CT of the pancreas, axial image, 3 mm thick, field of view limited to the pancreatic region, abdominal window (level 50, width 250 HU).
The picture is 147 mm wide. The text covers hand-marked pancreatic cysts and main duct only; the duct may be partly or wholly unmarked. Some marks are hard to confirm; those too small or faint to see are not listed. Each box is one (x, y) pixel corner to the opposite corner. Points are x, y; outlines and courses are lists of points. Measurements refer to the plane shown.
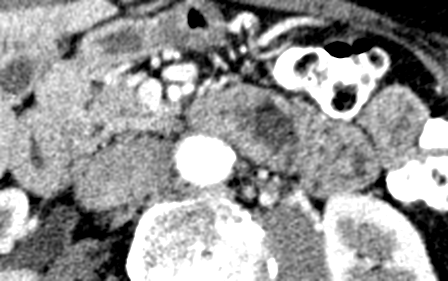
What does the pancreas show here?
This slice does not pass through a cyst. The main duct crosses this plane, about 3 mm wide. Position of the main duct: (98, 128).